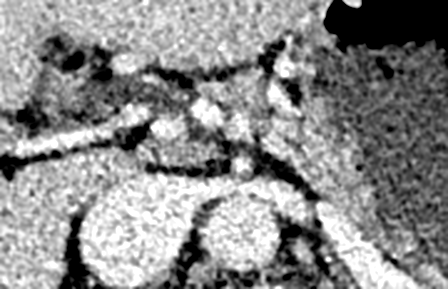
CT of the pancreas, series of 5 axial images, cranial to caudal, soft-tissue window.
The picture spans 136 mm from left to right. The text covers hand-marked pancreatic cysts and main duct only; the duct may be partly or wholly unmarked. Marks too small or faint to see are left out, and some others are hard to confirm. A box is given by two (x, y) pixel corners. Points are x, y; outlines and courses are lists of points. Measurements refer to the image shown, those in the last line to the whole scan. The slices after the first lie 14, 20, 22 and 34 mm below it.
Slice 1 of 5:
This slice does not pass through a cyst. The main duct is cut in two separate segments on this slice, about 3 mm wide. The first duct segment runs through (290, 141) (310, 163). Position of the second duct segment: (331, 172).
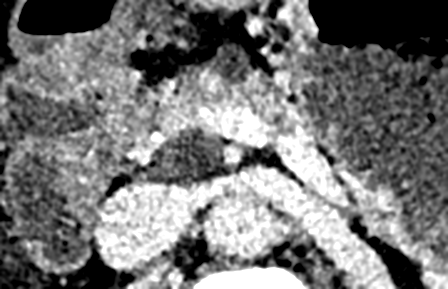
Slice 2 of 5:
There are two pancreatic cystic lesions in view. From left to right on the picture: The first is about 22 by 16 mm. The second measures about 14 by 11 mm. The first measures about 10 HU. The edge of the first cyst runs through (194, 127) (200, 127) (221, 138) (222, 143) (218, 152) (218, 159) (221, 166) (199, 182) (188, 184) (161, 170) (157, 166) (157, 163) (181, 131). Outline of the second cyst: (227, 41) (239, 45) (243, 49) (248, 60) (249, 71) (245, 79) (240, 83) (227, 83) (210, 66) (210, 61) (218, 47) (223, 42).
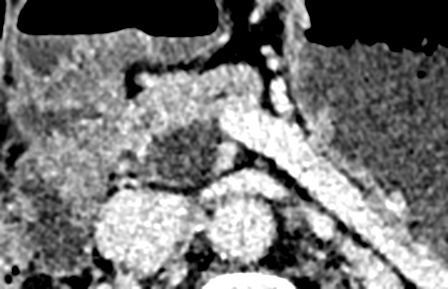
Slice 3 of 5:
This slice shows two cystic lesions in the pancreas. They are listed from left to right on the picture. The first is about 3 mm. The second is about 24 x 18 mm. The second measures about 15 HU. The main pancreatic duct is cut across, about 3 mm in diameter. First cyst: (169, 105). The edge of the second cyst runs through (195, 120) (202, 122) (212, 121) (219, 127) (219, 133) (216, 139) (216, 157) (209, 173) (201, 182) (160, 178) (152, 168) (147, 157) (153, 138) (155, 136) (164, 136) (172, 130). Main duct at (222, 93).
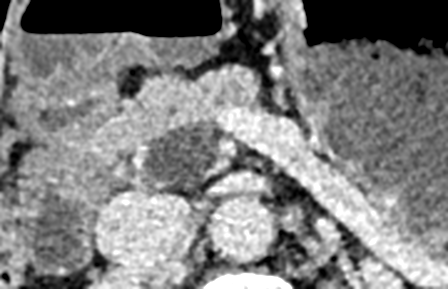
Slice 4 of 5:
There is a pancreatic cystic lesion, measuring about 2.5 x 1.7 cm on this slice. It measures about 5 HU, against about 105 HU in the tissue around it. Outline of the cyst: (198, 121) (208, 122) (216, 129) (217, 151) (213, 165) (195, 181) (185, 184) (173, 181) (160, 183) (151, 178) (144, 167) (144, 161) (151, 142) (179, 126) (190, 125).
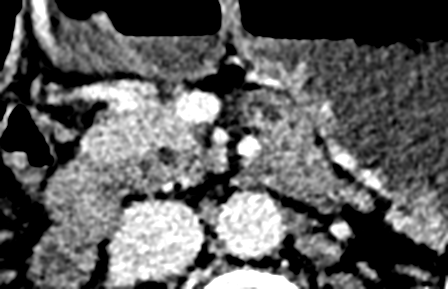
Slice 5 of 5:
A single pancreatic lesion appears as two separate cystic areas that join on other planes. From left to right on the picture: The first measures about 5 mm. The second measures about 8 by 5 mm. Position of the first part: (139, 160)-(150, 176). Position of the second part: (154, 147)-(177, 165).
Summary: The largest cystic lesion measures up to 38 mm. The main duct measures up to about 3 mm.